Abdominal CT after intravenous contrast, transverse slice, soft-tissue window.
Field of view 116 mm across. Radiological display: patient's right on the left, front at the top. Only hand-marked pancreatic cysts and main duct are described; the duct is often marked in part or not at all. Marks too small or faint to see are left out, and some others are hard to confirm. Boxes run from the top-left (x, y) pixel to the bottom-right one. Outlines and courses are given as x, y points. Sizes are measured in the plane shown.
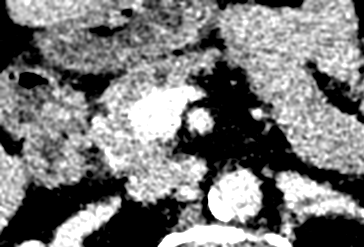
Pancreatic cyst, about 7 x 6 mm in this plane. Cyst: (151, 66) to (170, 86).